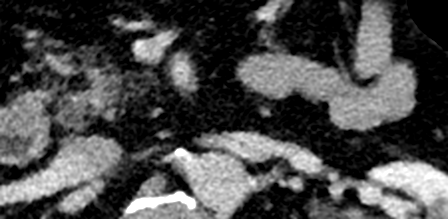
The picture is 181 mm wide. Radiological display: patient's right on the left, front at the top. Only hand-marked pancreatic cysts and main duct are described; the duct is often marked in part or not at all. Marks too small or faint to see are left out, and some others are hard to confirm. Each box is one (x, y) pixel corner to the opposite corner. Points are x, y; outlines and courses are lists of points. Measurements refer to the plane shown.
Abdominal CT, portal venous phase, axial image, field of view limited to the pancreatic region, soft-tissue window.
A cyst is seen in the pancreas; it measures about 9 x 8 mm here. It measures about -65 HU. The edge of the cyst runs through 80,72 85,74 89,82 89,86 85,90 72,91 68,88 68,81 72,76.